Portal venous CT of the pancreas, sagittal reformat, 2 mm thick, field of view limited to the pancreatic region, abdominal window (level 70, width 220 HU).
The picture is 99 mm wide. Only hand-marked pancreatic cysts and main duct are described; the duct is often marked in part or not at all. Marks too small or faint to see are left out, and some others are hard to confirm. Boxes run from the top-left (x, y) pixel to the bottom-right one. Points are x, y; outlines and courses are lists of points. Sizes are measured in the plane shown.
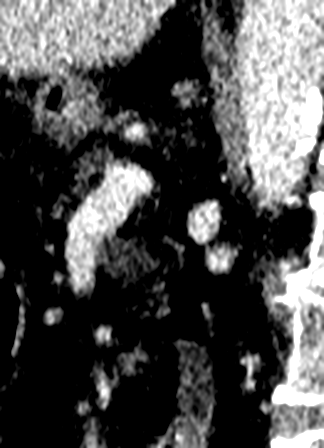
{"cysts": "There is a pancreatic cyst, measuring about 1.8 x 1.4 cm on this plane.", "measurements": "Its attenuation is about 0 HU.", "position": "The edge of the cyst runs through 111,239 140,240 152,247 150,253 159,259 159,263 136,284 129,284 108,274 103,269 102,259 105,253 106,243.", "impression": "Pancreatic cyst."}